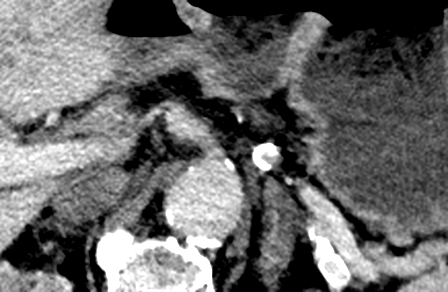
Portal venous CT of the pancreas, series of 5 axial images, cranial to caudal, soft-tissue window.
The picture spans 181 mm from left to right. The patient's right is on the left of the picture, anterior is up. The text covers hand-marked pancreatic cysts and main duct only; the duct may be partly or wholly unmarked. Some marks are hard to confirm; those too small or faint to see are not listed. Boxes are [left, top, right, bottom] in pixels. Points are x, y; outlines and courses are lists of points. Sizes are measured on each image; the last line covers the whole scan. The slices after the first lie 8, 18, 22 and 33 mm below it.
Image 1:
This slice shows a cyst in the pancreas, about 10 by 5 mm. Outline of the cyst: 258,110 261,111 266,118 270,120 272,126 270,127 265,126 264,124 265,122 262,120 252,119 252,116.
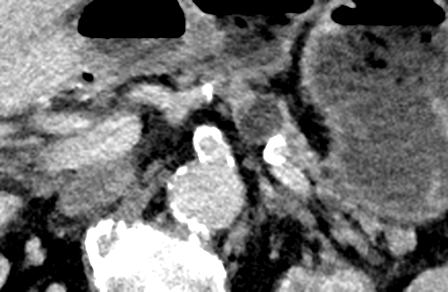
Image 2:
Pancreatic cyst, about 20 by 18 mm in this plane. The edge of the cyst runs through 256,97 272,98 279,107 283,122 280,128 252,142 249,141 241,131 239,126 238,110 240,107.
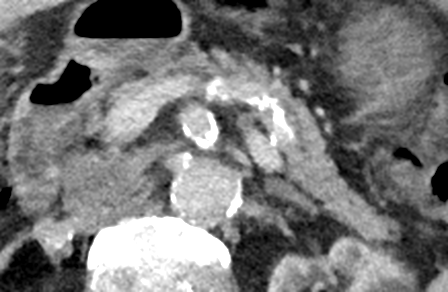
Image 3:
A 25 mm stretch of the main pancreatic duct lies in the plane, 2 to 4 mm in diameter. The main duct runs through 283,100 296,116 299,130 304,150.
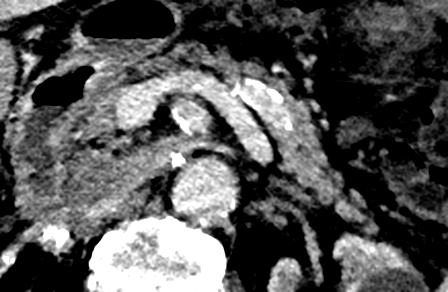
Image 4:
This slice does not pass through a cyst. The main duct crosses this plane, about 4 mm wide. Main duct: (300, 147).
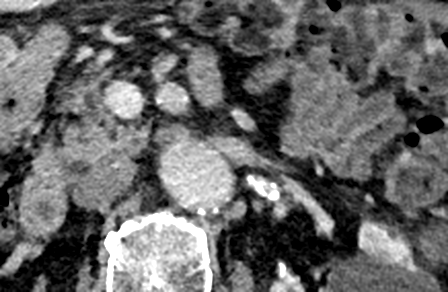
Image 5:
This slice shows a cyst in the pancreas, about 6 x 5 mm. Position of the cyst: [75, 133, 89, 144].
Conclusion: The largest cyst measures up to 22 mm.